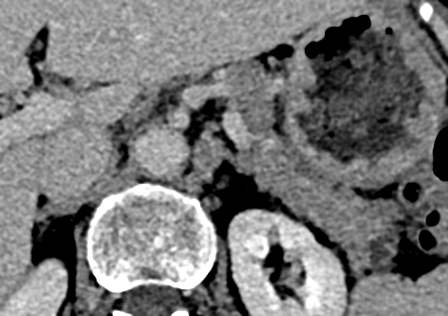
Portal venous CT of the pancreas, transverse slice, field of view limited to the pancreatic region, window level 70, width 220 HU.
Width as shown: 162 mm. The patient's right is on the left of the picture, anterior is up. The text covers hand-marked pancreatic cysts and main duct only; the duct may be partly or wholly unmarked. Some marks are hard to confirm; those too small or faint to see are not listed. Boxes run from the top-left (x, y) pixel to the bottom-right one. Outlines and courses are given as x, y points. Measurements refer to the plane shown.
There is a pancreatic cyst, measuring about 9 x 6 mm on this slice. Cyst: (371, 238) to (387, 262).